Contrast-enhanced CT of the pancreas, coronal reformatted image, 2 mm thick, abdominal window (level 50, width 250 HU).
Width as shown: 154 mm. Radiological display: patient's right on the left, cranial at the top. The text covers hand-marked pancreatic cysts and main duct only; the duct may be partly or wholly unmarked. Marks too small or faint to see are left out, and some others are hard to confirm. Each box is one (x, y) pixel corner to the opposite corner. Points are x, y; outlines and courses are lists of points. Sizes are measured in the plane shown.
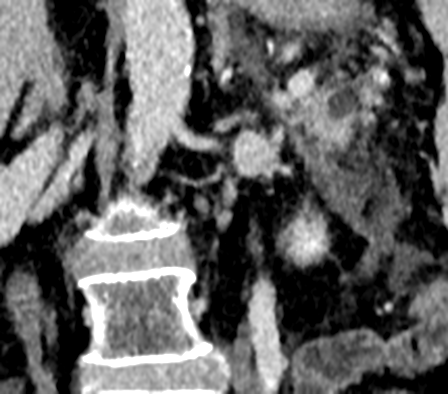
Pancreatic cyst, about 14 x 9 mm in this plane. It measures about 5 HU, against about 65 HU in the tissue around it. The edge of the cyst runs through 349,84 351,84 357,90 360,103 340,118 334,119 327,112 328,99 335,93 342,91.